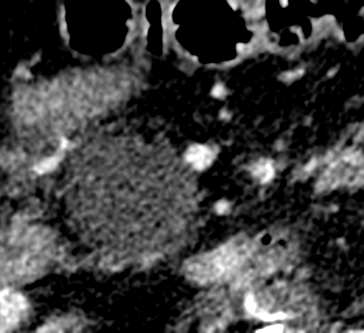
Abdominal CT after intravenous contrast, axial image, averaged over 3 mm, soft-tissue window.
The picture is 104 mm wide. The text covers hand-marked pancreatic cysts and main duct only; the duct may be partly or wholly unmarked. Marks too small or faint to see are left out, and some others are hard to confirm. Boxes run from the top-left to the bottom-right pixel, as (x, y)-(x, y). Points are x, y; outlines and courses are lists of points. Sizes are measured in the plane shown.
FINDINGS: There is a pancreatic cyst, measuring about 40 by 36 mm on this slice. It measures about 5 HU. Cyst at (66, 133)-(193, 259).
IMPRESSION: Cyst in the pancreas.